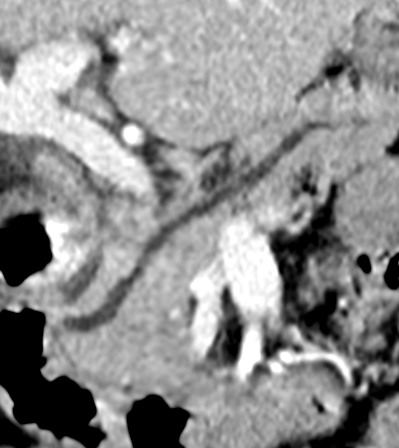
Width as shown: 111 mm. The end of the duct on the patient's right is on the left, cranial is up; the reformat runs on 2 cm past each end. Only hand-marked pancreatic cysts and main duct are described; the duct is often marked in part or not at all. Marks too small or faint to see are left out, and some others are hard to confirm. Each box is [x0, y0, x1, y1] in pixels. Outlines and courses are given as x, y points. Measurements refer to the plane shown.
Abdominal CT, portal venous phase, curved planar reformat along the main pancreatic duct, abdominal window (level 60, width 250 HU).
There is a pancreatic cyst, measuring about 11 by 7 mm on this reformat. It lies cranial to the duct, in the middle third of the reformat. Its attenuation is about 0 HU; the surrounding tissue measures about 90 HU. The main pancreatic duct can be followed for about 60 mm in one stretch, and two shorter segments are also cut; it is 2 to 4 mm in caliber. Outline of the cyst: 216,162 230,163 234,168 236,179 228,181 213,190 204,190 200,185 199,179. The first duct segment runs through 69,322 108,310 135,274 157,240 193,212 228,191. The second duct segment runs through 241,183 265,166 296,137 324,125. Third duct segment: (357, 120).